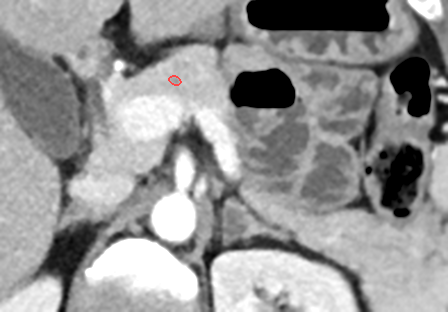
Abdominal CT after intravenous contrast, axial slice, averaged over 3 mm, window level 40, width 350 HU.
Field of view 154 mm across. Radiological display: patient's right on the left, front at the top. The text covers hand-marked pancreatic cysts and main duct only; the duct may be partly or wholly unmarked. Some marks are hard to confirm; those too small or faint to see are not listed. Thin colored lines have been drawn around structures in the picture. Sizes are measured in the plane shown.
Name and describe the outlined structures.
The red outline marks the main pancreatic duct. This slice does not pass through a cyst. The main duct crosses this plane, about 2 mm in caliber.